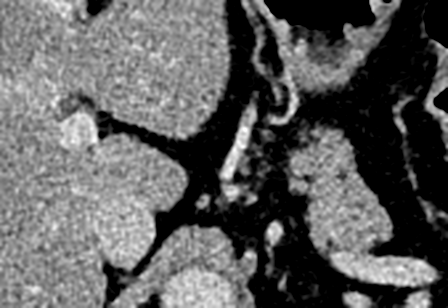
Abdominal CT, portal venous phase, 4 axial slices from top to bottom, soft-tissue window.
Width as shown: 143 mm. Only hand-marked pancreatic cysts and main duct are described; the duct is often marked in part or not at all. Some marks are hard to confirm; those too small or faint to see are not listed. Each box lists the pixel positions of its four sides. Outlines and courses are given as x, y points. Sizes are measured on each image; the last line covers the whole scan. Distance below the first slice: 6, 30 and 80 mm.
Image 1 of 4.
Pancreatic cystic lesion, about 3 mm in this plane. Position of the cyst: (341, 175).
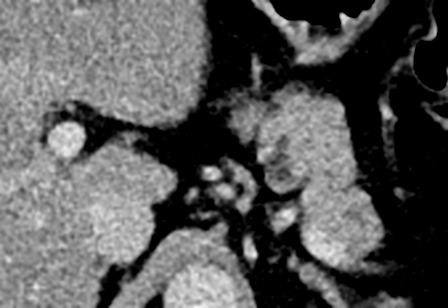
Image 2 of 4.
Pancreatic cystic lesion, about 14 x 9 mm in this plane. The edge of the cyst runs through (281, 138) (284, 138) (287, 143) (286, 153) (290, 164) (291, 178) (284, 181) (277, 181) (269, 176) (265, 167) (265, 162) (273, 151) (275, 144).
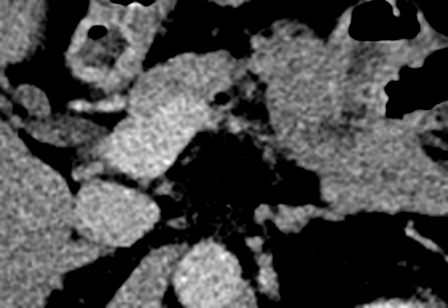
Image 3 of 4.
This slice does not pass through a cyst. The main pancreatic duct is cut across, about 2 mm wide. Position of the main duct: (176, 82).
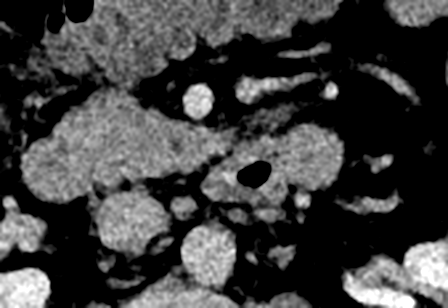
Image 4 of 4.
No pancreatic cyst is seen on this slice. The main duct crosses this plane, about 2 mm wide. Main duct at (176, 145).
IMPRESSION: Two pancreatic cysts; the largest measures up to 16 mm. Main pancreatic duct up to about 2 mm.